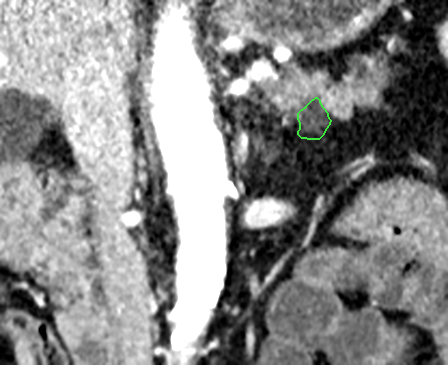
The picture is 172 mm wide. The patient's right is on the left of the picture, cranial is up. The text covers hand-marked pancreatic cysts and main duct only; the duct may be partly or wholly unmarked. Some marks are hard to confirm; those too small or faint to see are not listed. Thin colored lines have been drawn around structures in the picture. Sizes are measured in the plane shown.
Abdominal CT after intravenous contrast, coronal reformatted image, 2 mm thick, field limited to the pancreas and its surroundings, soft-tissue window.
Description: The structure outlined in green is a cystic lesion of the pancreas. Pancreatic cyst, about 16 x 12 mm in this plane. Its attenuation is about -5 HU.
Impression: Pancreatic cyst.